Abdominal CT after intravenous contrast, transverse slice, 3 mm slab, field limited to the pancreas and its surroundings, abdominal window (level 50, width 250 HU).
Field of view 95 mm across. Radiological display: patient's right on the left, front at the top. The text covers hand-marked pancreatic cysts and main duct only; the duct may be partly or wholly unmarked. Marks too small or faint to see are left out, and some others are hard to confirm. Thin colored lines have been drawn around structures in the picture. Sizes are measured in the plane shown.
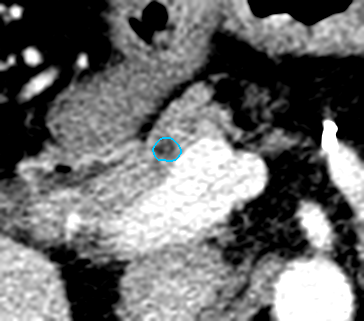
{"outlines": "The structure outlined in blue is a cystic lesion of the pancreas.", "cysts": "A cystic lesion is seen in the pancreas; it measures about 7 by 6 mm here.", "impression": "Pancreatic cystic lesion."}